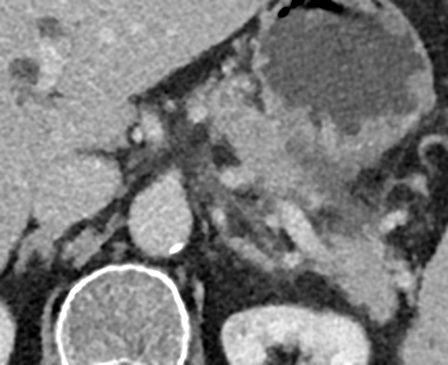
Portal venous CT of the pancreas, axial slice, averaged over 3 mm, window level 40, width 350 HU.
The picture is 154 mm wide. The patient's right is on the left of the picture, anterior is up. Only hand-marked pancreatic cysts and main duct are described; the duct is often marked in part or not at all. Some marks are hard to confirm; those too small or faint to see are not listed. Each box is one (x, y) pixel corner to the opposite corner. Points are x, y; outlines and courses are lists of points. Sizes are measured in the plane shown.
This slice shows a cystic lesion in the pancreas, about 5 mm. Cyst: (346, 225) to (358, 235).